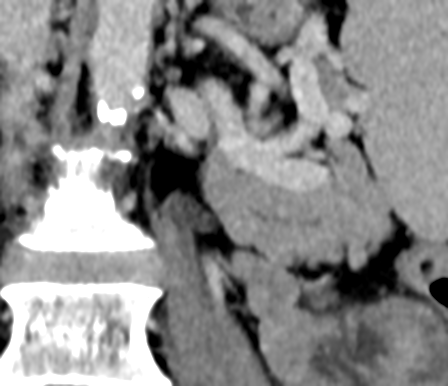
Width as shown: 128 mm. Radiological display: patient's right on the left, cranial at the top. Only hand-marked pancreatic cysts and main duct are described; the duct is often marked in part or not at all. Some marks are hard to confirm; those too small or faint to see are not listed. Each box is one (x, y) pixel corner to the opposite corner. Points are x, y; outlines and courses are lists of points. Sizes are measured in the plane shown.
Abdominal CT after intravenous contrast, coronal reformatted image, averaged over 2 mm, abdominal window (level 60, width 250 HU).
- Cysts: No pancreatic cyst is seen on this plane.
- Main duct: The main duct crosses this plane, about 2 mm in caliber.
- Position: Main duct: (257, 213).
- Impression: Main duct up to about 2 mm wide where seen.